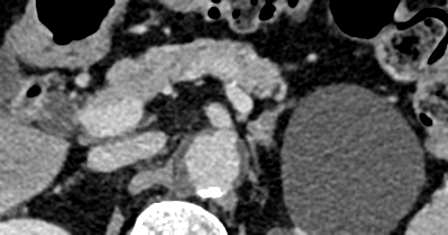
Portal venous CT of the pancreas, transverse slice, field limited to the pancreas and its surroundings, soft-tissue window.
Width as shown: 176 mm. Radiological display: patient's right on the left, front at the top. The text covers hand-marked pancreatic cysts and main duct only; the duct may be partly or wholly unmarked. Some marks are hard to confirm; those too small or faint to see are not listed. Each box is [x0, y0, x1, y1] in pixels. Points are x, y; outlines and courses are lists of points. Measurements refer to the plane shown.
On this image: Pancreatic cystic lesion, about 3 mm in this plane. The distance from it to the main pancreatic duct is about 12 mm. The main duct is cut in two separate segments on this slice, about 3 mm in caliber. Cyst at (201, 48). The first duct segment runs through 132,78 145,72. Second duct segment: (239, 58).
Summary: Cystic lesion in the pancreas. Main duct up to about 3 mm wide where seen.